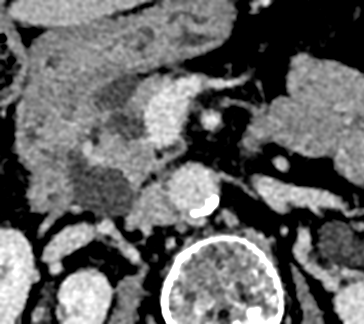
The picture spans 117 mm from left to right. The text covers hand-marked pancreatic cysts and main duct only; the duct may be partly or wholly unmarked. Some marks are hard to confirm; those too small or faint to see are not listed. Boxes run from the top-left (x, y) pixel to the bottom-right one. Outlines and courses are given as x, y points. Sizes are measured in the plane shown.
Portal venous CT of the pancreas, transverse slice, window level 60, width 250 HU.
- Cysts: This slice shows a cystic lesion in the pancreas, about 16 x 9 mm.
- Measurements: It measures about 10 HU, against about 65 HU in the tissue around it.
- Main duct: The main duct crosses this plane, about 7 mm in diameter.
- Position: Position of the cyst: (93, 73) to (137, 109). Main duct at (128, 128).
- Impression: Pancreatic cystic lesion. Main pancreatic duct up to about 7 mm in this view.